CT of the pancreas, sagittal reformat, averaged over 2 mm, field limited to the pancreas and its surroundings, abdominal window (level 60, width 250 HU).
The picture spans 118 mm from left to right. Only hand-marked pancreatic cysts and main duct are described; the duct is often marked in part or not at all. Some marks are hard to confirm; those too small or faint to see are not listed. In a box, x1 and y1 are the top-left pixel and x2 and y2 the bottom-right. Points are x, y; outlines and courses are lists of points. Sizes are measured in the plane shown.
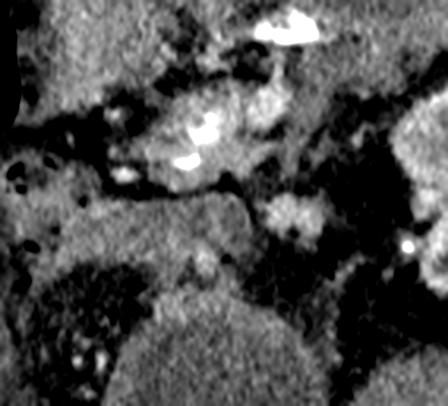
- Main duct: The main duct crosses this plane, about 3 mm in caliber.
- Position: Main duct: (164, 139).
- Impression: Main pancreatic duct up to about 3 mm in this view.